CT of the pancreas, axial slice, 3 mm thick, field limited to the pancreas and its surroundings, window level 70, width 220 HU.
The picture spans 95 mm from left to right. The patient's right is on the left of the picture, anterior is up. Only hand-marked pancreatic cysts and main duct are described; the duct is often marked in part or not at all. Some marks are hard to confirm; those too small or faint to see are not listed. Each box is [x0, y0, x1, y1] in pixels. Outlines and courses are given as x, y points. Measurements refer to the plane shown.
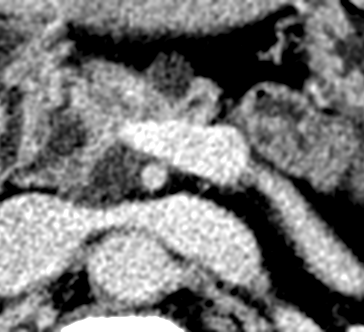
{"cysts": "This slice shows two cystic lesions in the pancreas. From left to right on the picture: The first measures about 15 x 10 mm. The second measures about 14 by 12 mm.", "measurements": "The second measures about 10 HU.", "main duct": "The main pancreatic duct is cut across, about 3 mm wide.", "position": "Position of the first cyst: [90, 145, 143, 190]. Second cyst: [147, 50, 193, 102]. Main duct: (197, 102).", "impression": "Two pancreatic cysts in this view. Main duct up to about 3 mm wide where seen."}